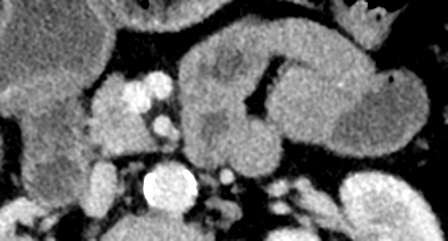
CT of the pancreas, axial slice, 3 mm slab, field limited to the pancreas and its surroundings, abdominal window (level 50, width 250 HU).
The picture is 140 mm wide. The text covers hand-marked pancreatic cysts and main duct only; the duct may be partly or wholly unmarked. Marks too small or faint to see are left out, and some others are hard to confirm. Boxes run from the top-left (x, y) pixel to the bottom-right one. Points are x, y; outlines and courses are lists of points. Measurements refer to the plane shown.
No pancreatic cyst is seen on this slice. The main pancreatic duct is cut across, about 2 mm in diameter. Main duct: (112, 111).